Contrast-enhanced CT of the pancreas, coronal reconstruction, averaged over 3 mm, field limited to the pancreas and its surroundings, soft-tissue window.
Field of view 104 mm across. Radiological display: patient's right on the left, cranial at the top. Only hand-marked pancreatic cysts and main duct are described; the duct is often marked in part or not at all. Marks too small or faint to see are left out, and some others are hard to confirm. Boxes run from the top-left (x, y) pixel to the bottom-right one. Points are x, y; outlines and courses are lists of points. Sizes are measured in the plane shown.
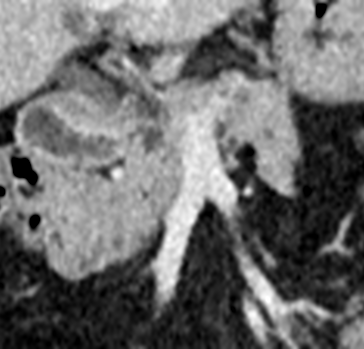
- Cysts: A cyst is seen in the pancreas; it measures about 9 x 7 mm here.
- Main duct: The main duct is cut in two separate segments on this plane, about 3 mm in diameter.
- Position: Outline of the cyst: 155,124 160,128 161,139 153,150 146,152 139,130 143,126. First duct segment at (171, 150). Second duct segment: (268, 132).
- Impression: Pancreatic cyst. Main duct up to about 3 mm wide where seen.